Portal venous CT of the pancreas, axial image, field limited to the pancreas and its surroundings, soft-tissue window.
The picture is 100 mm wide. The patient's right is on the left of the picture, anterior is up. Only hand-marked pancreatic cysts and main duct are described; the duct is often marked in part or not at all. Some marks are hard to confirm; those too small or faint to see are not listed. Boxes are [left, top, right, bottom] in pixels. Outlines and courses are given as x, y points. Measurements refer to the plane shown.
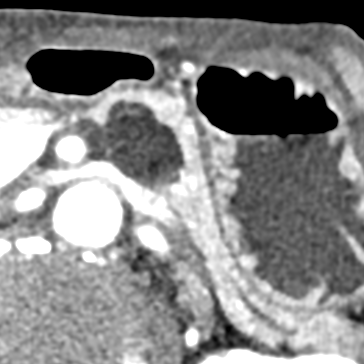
A cystic lesion is seen in the pancreas; it measures about 27 by 18 mm here. It measures about 15 HU, against about 155 HU in the tissue around it. The main pancreatic duct runs in this plane for about 20 mm, about 2 mm in diameter. Position of the cyst: [106, 102, 182, 188]. Course of the main duct: 242,295 263,317 290,332.